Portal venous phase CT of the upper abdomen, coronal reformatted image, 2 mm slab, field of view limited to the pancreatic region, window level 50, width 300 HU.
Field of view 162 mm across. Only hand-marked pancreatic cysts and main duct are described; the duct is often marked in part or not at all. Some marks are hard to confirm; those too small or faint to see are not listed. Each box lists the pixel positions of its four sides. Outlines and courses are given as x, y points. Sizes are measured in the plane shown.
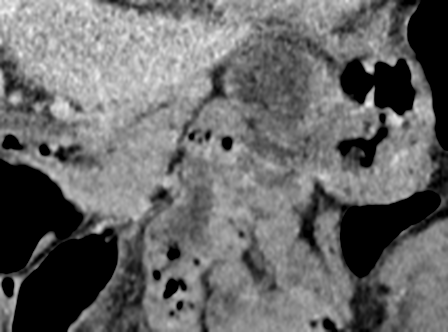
This plane shows a cystic lesion in the pancreas, about 5 mm. A 14 mm stretch of the main pancreatic duct lies in the plane, about 3 mm in diameter. Cyst at (111, 149). Course of the main duct: (137, 119) (164, 105).